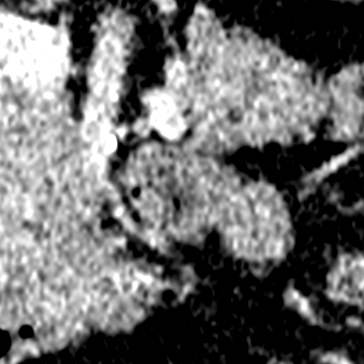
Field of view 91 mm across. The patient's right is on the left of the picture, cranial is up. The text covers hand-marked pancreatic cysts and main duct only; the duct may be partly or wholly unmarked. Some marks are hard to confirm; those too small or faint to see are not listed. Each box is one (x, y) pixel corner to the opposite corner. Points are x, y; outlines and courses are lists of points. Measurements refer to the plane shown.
Abdominal CT after intravenous contrast, coronal reformat, soft-tissue window.
{"cysts": "This plane shows a cyst in the pancreas, about 5 mm.", "position": "Cyst at (225, 105) to (238, 124).", "impression": "5 mm cyst in the pancreas."}